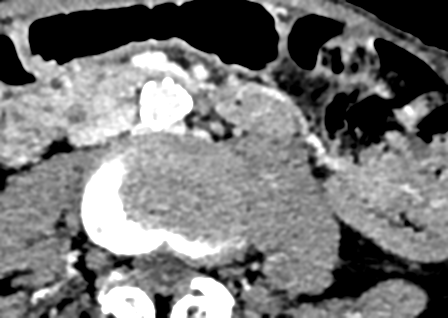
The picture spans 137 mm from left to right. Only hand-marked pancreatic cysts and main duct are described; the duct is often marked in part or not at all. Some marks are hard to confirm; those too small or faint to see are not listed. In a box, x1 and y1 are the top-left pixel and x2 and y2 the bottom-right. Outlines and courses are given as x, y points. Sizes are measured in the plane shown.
Abdominal CT after intravenous contrast, transverse slice, field limited to the pancreas and its surroundings, soft-tissue window.
This slice does not pass through a cyst. The main duct crosses this plane, about 3 mm wide. Main duct at (78, 116).